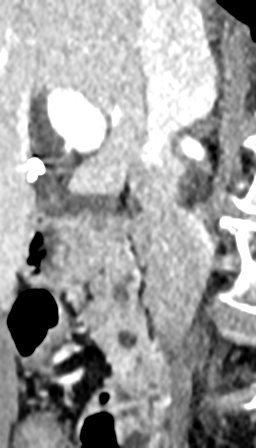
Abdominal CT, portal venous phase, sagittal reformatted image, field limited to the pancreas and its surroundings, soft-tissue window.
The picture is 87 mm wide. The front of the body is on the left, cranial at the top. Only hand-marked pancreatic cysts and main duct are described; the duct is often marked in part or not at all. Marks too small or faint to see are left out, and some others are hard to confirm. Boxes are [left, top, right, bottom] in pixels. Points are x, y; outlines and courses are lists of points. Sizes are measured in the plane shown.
{"cysts": "This plane does not pass through a cyst.", "main duct": "The main pancreatic duct is cut across, about 5 mm in caliber.", "position": "Position of the main duct: (127, 340).", "impression": "Main duct up to about 5 mm wide where seen."}